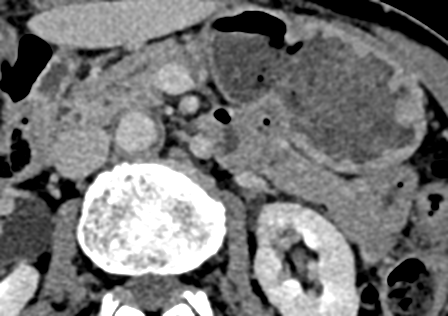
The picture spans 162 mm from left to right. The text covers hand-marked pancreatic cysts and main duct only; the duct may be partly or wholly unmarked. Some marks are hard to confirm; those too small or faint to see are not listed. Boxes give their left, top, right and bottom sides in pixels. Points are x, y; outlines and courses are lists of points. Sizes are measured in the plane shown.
Abdominal CT, portal venous phase, axial slice, field limited to the pancreas and its surroundings, abdominal window (level 60, width 250 HU).
- Cysts: No pancreatic cyst is seen on this slice.
- Main duct: The main pancreatic duct runs in this plane for about 9 mm, about 2 mm wide.
- Position: The main duct runs through (131, 75) (144, 67).
- Impression: Main pancreatic duct up to about 2 mm in this view.